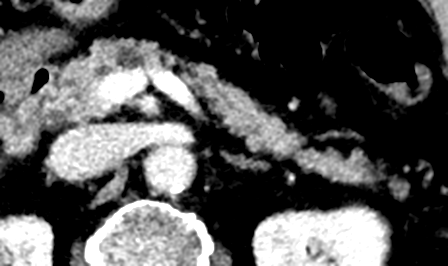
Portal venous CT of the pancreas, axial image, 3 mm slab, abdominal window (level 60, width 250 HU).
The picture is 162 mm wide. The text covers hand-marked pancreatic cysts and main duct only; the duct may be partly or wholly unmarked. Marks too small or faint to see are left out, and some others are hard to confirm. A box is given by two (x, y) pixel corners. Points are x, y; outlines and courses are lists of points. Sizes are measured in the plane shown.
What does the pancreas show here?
Pancreatic cystic lesion, about 10 x 8 mm in this plane. Its attenuation is about 25 HU. The main pancreatic duct meets this plane in two places, about 3 mm in diameter. Outline of the cyst: (123, 47) (134, 49) (141, 56) (142, 63) (128, 69) (118, 65) (116, 62) (116, 55). First duct segment: (102, 70). Second duct segment at (229, 105).